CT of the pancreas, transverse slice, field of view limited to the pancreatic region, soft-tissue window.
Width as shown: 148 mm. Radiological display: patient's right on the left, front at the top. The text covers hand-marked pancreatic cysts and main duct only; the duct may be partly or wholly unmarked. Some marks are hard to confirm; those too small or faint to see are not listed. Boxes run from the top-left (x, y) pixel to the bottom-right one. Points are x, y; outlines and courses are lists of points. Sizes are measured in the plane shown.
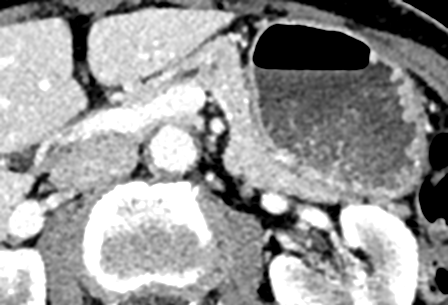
On this image: No pancreatic cyst is seen on this slice. The main pancreatic duct runs in this plane for about 11 mm, about 3 mm in caliber. The main duct runs through 175,77 197,70.
IMPRESSION: Main duct up to about 3 mm wide where seen.